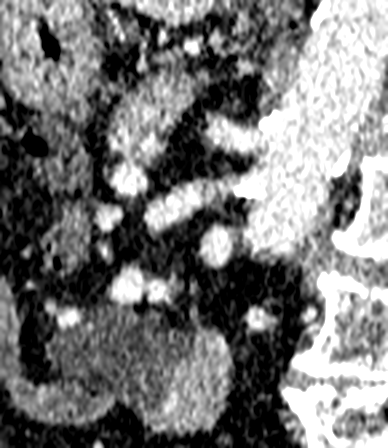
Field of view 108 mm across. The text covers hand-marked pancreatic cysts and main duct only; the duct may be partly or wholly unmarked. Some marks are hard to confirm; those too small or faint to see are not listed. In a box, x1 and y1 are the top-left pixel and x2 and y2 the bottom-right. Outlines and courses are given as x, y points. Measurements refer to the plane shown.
Portal venous phase CT of the upper abdomen, sagittal reformatted image, window level 50, width 300 HU.
Findings: This plane shows a cystic lesion in the pancreas, about 4.0 x 3.0 cm. Its attenuation is about 10 HU. Outline of the cyst: 83,308 127,308 140,312 157,327 174,325 188,334 181,352 184,365 178,371 163,378 164,399 158,410 133,410 127,407 119,397 98,392 96,384 84,381 68,383 52,370 47,357 54,334 59,327 76,325 82,318 80,310.
Impression: Cystic lesion in the pancreas.